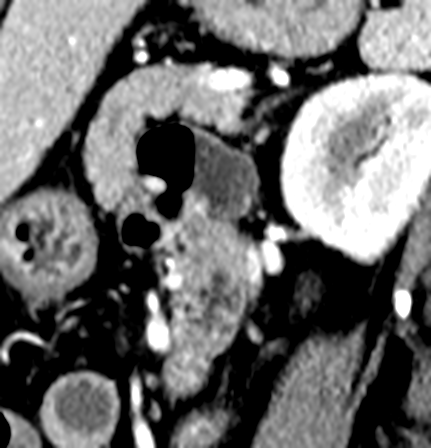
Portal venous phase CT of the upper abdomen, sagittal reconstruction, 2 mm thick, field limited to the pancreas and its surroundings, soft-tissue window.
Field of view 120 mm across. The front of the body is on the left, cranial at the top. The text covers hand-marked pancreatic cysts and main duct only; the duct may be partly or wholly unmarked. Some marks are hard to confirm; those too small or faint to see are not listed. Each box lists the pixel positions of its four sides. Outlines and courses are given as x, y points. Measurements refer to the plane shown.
Description: The main pancreatic duct runs in this plane for about 9 mm, about 2 mm in caliber. Course of the main duct: (111, 130) (118, 113).
Summary: Main pancreatic duct up to about 2 mm in this view.